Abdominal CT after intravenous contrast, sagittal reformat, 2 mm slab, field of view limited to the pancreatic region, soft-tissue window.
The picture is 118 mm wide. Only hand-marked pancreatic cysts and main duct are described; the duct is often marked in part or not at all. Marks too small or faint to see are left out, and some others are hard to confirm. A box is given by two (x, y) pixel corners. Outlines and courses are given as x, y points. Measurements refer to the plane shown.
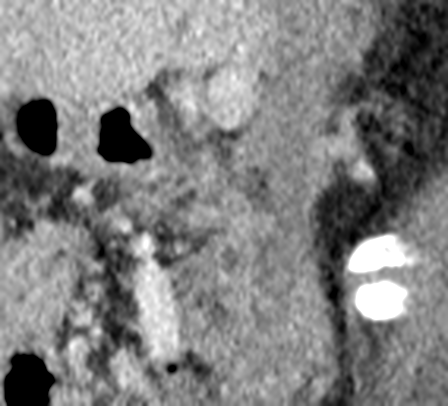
- Cysts: There is a pancreatic cyst, measuring about 6 x 5 mm on this plane.
- Position: Cyst: (203, 190)-(222, 208).
- Impression: Cyst in the pancreas.